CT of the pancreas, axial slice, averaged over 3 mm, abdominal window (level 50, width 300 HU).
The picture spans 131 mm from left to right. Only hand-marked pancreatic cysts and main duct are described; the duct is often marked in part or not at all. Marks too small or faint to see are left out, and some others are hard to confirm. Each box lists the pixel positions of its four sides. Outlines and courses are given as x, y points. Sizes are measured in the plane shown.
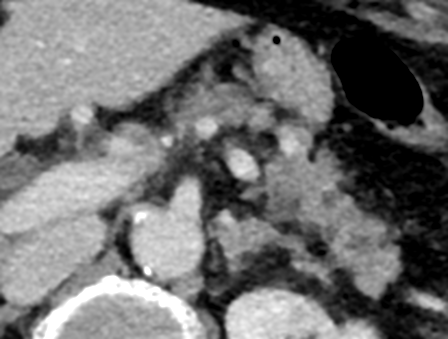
- Cysts: There are two pancreatic cystic lesions in view. They are listed from left to right on the picture. The first measures about 5 mm. The second is about 7 x 4 mm.
- Position: First cyst: left=322, top=191, right=334, bottom=207. Second cyst: left=347, top=237, right=368, bottom=249.
- Impression: Two cystic lesions of the pancreas on this image.